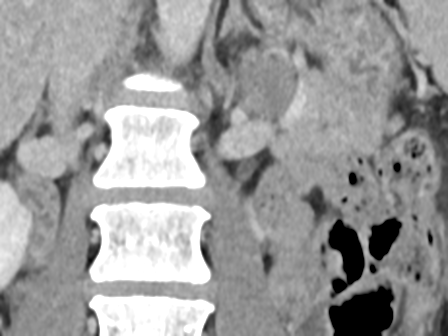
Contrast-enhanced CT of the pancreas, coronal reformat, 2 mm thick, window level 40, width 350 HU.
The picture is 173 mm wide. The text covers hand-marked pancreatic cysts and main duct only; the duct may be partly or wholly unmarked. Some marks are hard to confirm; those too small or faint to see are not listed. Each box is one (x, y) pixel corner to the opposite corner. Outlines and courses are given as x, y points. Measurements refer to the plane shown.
On this image: No pancreatic cyst is seen on this plane. The main duct is cut in two separate segments on this plane, 2 to 14 mm in diameter. First duct segment: (269, 83). Position of the second duct segment: (324, 126).
Impression: Main pancreatic duct up to about 14 mm in this view.